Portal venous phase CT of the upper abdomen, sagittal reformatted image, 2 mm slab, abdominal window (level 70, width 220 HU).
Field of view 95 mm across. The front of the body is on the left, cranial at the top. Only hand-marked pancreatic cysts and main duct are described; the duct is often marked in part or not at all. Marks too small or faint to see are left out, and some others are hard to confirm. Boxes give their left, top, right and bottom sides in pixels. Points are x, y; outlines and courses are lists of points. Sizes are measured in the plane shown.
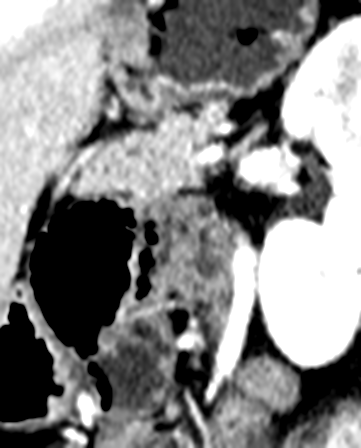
- Cysts: This plane does not pass through a cyst.
- Main duct: The main duct crosses this plane, about 2 mm wide.
- Position: Main duct: (134, 151).
- Impression: Main duct up to about 2 mm wide where seen.